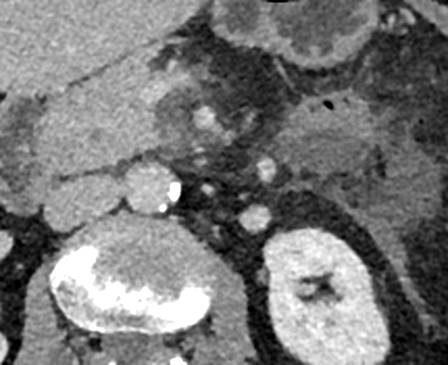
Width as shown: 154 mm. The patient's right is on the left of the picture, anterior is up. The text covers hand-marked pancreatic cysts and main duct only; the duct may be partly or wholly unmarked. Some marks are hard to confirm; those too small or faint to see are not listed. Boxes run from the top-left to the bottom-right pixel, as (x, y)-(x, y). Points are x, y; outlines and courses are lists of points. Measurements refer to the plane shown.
CT of the pancreas, axial image, field of view limited to the pancreatic region, abdominal window (level 40, width 350 HU).
{"main duct": "The main duct crosses this plane, about 3 mm in diameter.", "position": "Main duct at (94, 135).", "impression": "Main duct up to about 3 mm wide where seen."}